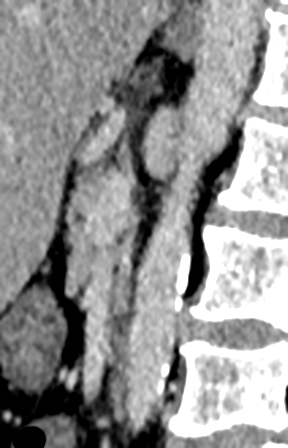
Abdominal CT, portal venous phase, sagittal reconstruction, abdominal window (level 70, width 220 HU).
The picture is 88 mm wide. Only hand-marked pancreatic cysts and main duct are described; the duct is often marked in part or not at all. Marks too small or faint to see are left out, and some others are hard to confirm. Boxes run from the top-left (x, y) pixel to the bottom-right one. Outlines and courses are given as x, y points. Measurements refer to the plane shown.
FINDINGS: No pancreatic cyst is seen on this plane. The main duct crosses this plane, about 2 mm in diameter. Main duct: (78, 218).
Conclusion: Main pancreatic duct up to about 2 mm in this view.